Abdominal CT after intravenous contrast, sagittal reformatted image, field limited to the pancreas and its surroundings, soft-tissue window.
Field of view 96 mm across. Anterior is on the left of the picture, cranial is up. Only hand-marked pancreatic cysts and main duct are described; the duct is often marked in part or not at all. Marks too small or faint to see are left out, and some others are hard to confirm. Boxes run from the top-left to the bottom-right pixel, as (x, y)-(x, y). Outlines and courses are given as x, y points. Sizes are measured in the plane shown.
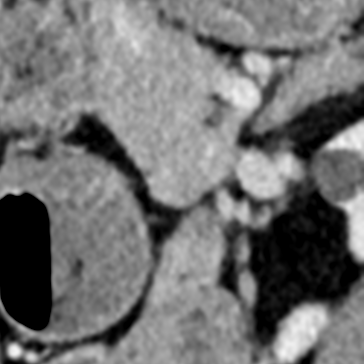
Pancreatic cystic lesion, about 6 x 4 mm in this plane. Position of the cyst: (204, 112)-(220, 131).